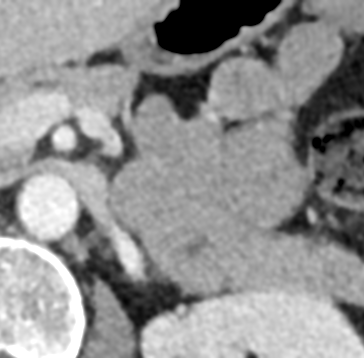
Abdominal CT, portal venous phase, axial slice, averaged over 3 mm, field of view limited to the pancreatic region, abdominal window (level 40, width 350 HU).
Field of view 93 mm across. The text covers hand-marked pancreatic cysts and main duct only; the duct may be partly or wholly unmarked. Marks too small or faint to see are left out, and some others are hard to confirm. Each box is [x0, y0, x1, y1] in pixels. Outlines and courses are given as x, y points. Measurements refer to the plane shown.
- Cysts: Pancreatic cystic lesion, about 6 x 3 mm in this plane.
- Main duct: The main duct can be followed for about 7 mm on this slice, about 2 mm wide.
- Position: Position of the cyst: [186, 239, 205, 255]. The main duct runs through 39,84 51,83.
- Impression: Cystic lesion in the pancreas. Main pancreatic duct up to about 2 mm in this view.